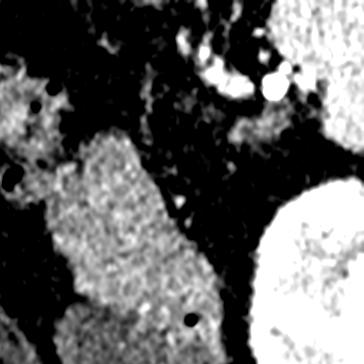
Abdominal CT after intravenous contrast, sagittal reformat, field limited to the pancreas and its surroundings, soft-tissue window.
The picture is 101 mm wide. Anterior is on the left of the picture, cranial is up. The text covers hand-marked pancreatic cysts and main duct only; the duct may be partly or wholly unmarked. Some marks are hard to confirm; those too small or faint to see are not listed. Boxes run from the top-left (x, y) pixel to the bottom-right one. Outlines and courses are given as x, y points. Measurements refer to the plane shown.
Description: This plane shows a cystic lesion in the pancreas, about 8 x 4 mm. The edge of the cyst runs through 249,126 253,127 259,136 269,138 255,144 243,140 241,133.
IMPRESSION: Cystic lesion in the pancreas.